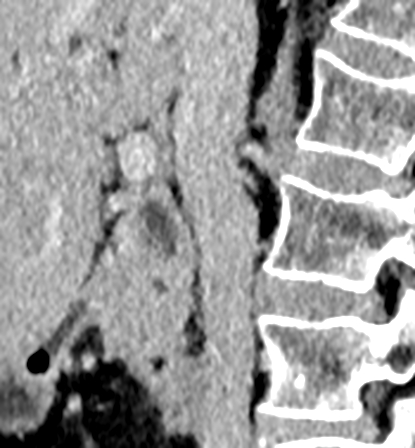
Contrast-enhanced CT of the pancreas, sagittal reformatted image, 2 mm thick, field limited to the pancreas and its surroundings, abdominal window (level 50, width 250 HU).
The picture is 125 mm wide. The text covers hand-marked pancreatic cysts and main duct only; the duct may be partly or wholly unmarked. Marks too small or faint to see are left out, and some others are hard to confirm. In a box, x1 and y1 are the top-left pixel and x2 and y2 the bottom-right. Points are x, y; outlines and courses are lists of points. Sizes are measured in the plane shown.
A cyst is seen in the pancreas; it measures about 5 mm here. The main pancreatic duct is cut across, about 3 mm in caliber. Position of the cyst: (158, 363). Main duct: (157, 283).